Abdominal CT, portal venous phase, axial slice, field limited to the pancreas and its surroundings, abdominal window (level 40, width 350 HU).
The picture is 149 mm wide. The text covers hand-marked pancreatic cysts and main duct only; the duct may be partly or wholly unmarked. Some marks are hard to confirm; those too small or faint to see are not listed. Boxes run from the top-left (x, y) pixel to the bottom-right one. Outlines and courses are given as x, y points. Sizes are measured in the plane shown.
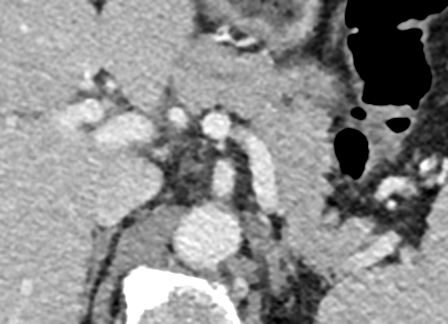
FINDINGS: No pancreatic cyst is seen on this slice. The main duct crosses this plane, about 3 mm wide. Main duct: (311, 166).
Conclusion: Main duct up to about 3 mm wide where seen.